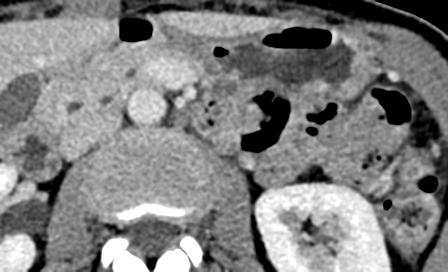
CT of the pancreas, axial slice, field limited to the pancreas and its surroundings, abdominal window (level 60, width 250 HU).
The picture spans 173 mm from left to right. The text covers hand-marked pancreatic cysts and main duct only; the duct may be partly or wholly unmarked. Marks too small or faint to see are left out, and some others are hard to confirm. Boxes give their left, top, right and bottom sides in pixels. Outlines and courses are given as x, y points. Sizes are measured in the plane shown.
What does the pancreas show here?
Pancreatic cystic lesion, about 5 mm in this plane. Cyst: (131, 72).